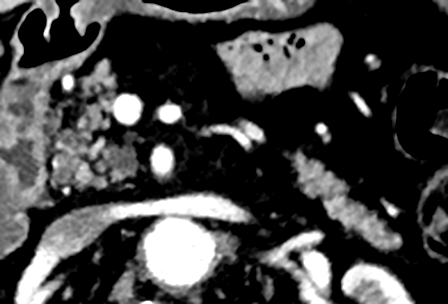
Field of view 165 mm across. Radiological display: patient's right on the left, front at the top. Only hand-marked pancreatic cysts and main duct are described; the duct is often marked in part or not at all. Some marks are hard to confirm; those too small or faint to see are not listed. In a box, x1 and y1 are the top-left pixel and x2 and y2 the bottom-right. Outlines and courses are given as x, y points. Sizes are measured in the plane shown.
Portal venous phase CT of the upper abdomen, axial slice, window level 60, width 250 HU.
A cystic lesion is seen in the pancreas; it measures about 11 x 9 mm here. It measures about 30 HU. Position of the cyst: x1=108 y1=148 x2=134 y2=169.